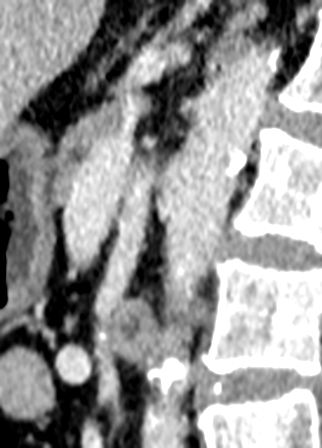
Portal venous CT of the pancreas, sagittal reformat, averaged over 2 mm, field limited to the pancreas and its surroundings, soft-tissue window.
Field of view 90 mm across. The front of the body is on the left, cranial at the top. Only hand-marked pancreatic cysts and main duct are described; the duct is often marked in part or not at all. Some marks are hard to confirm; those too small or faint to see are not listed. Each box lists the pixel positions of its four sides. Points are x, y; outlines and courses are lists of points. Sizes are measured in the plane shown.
This plane does not pass through a cyst. The main pancreatic duct is cut across, about 3 mm wide. Main duct: (76, 156).